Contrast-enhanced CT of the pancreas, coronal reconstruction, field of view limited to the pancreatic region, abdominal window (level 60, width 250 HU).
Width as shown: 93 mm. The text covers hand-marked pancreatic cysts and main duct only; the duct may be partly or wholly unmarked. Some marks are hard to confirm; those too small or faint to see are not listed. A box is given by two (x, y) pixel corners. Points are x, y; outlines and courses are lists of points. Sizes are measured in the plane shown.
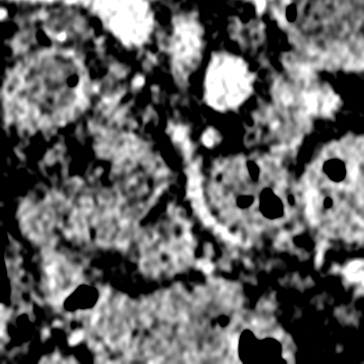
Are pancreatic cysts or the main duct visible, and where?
There is a pancreatic cyst, measuring about 5 mm on this plane. Cyst: (129, 170)-(149, 178).